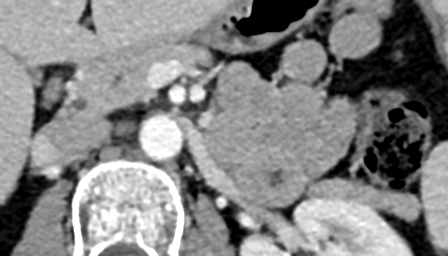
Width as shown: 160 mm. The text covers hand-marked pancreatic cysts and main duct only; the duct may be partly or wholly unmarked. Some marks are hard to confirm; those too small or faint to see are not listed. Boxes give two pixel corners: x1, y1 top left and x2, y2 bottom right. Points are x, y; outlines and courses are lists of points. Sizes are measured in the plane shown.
Contrast-enhanced CT of the pancreas, axial slice, 3 mm slab, field limited to the pancreas and its surroundings, abdominal window (level 50, width 300 HU).
{"cysts": "Pancreatic cyst, about 7 x 6 mm in this plane.", "main duct": "The main pancreatic duct is cut across, about 3 mm in caliber.", "position": "Cyst: x1=268 y1=169 x2=281 y2=185. Main duct: (118, 78).", "impression": "Pancreatic cyst. Main pancreatic duct up to about 3 mm in this view."}